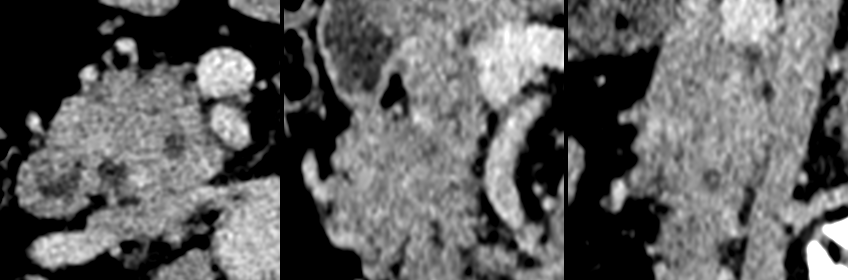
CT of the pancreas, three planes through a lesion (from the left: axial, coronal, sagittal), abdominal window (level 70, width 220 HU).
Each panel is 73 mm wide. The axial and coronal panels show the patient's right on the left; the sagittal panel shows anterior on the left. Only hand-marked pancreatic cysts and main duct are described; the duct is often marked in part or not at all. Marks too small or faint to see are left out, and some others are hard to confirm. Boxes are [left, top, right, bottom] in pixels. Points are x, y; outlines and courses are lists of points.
Findings: The three planes cross in a pancreatic cyst. Dimensions on these planes: 4 (transverse) x 3 (AP) x 4 (craniocaudal) mm. The main duct can be seen on the axial and coronal panels, 3 to 6 mm in caliber. At its closest the lesion is about 6 mm from the main duct. Cyst on the axial panel at (154, 111). Cyst on the coronal panel at (429, 150). Position of the cyst on the sagittal panel: (679, 156).
IMPRESSION: Pancreatic cyst, up to 4 mm.